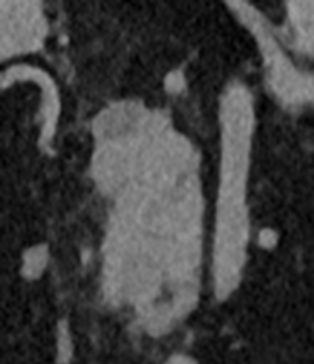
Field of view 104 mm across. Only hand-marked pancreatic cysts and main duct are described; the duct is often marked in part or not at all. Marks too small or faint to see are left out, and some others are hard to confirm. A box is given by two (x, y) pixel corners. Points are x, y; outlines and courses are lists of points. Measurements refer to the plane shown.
Abdominal CT after intravenous contrast, sagittal reformatted image, averaged over 3 mm, field of view limited to the pancreatic region, abdominal window (level 40, width 350 HU).
FINDINGS: Pancreatic cyst, about 14 by 10 mm in this plane. Its attenuation is about 10 HU. Cyst: (102, 106)-(140, 139).
IMPRESSION: Pancreatic cyst.